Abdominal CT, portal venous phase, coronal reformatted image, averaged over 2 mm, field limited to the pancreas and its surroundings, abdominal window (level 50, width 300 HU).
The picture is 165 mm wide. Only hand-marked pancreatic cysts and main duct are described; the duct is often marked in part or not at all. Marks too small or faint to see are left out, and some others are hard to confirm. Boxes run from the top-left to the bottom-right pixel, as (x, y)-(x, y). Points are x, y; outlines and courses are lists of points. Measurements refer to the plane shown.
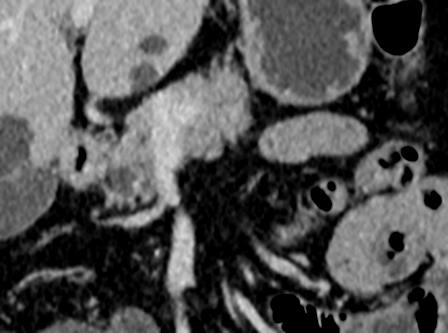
This plane shows a cystic lesion in the pancreas, about 13 by 9 mm. Its attenuation is about 5 HU. The distance from it to the main pancreatic duct is about 9 mm. The main duct is cut in two separate segments on this plane, about 3 mm wide. Cyst: (106, 166)-(134, 196). First duct segment: (142, 140). Position of the second duct segment: (219, 104).